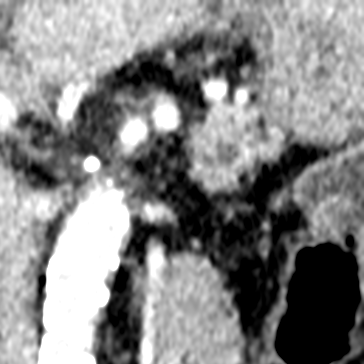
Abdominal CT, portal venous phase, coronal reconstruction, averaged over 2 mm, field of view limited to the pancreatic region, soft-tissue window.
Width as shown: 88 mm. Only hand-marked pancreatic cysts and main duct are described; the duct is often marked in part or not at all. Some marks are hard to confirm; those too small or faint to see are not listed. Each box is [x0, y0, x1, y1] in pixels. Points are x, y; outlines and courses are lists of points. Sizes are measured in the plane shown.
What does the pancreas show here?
This plane shows a cystic lesion in the pancreas, about 6 mm. Cyst: [216, 143, 237, 164].